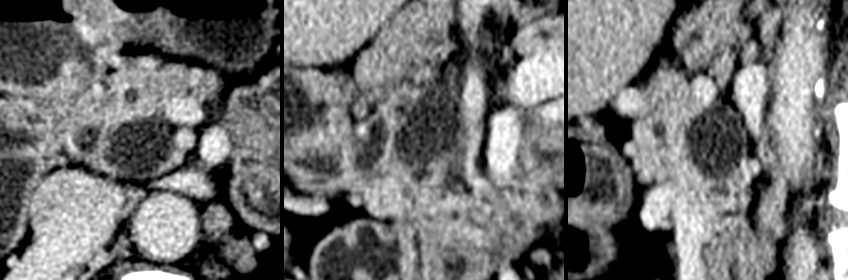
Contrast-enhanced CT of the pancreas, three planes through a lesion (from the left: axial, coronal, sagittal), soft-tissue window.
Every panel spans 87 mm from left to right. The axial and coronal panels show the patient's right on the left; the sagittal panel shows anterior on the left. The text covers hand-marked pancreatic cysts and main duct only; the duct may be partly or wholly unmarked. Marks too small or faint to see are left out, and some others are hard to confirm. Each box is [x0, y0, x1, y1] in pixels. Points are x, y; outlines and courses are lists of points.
Description: The three planes cross in a pancreatic cyst. On these planes it measures about 23 mm transverse, 20 mm anteroposterior and 29 mm craniocaudal. Its attenuation is about 10 HU; the surrounding tissue measures about 90 HU. The main pancreatic duct is visible on the axial, coronal and sagittal panels, about 4 mm in diameter. At its closest the lesion is about 5 mm from the main duct. The edge of the cyst on the axial panel runs through 157,112 162,113 169,121 173,137 169,154 157,169 146,175 131,175 120,172 114,166 109,164 105,160 103,154 110,137 115,130 124,122 130,121 136,117 148,117. Outline of the cyst on the coronal panel: 426,89 447,91 458,97 460,102 460,127 462,136 459,141 452,146 445,157 434,159 429,162 426,166 428,173 420,180 416,180 412,176 411,170 408,166 390,160 394,152 392,143 399,120 398,112 406,110 414,104. The edge of the cyst on the sagittal panel runs through 716,104 723,105 726,112 739,124 744,142 739,168 728,176 720,179 704,177 697,170 689,157 684,141 685,130 691,123 692,119 705,108.
IMPRESSION: Pancreatic cyst, up to 29 mm.